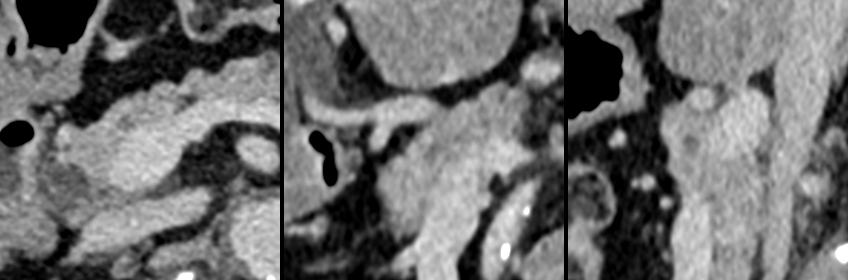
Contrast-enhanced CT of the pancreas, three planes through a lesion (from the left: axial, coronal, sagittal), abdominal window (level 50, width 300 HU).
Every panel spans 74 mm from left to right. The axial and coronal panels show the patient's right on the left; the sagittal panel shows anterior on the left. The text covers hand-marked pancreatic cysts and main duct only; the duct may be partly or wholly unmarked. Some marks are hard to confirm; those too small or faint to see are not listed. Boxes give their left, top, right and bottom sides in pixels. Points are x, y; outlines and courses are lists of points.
{"lesion": "All three panels show a cystic lesion in the pancreas. Dimensions on these planes: 5 (transverse) x 4 (AP) x 6 (craniocaudal) mm. One further cystic lesion is also in view.", "position": "Cyst on the axial panel at (126, 123). Cyst on the coronal panel at left=423, top=141, right=440, bottom=164. Position of the cyst on the sagittal panel: left=683, top=134, right=697, bottom=154.", "impression": "6 mm cystic lesion in the pancreas."}